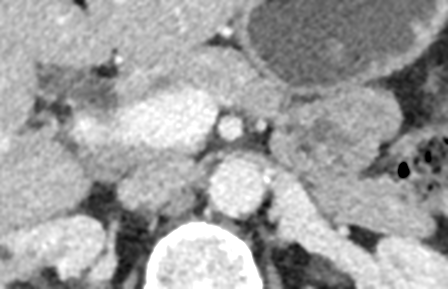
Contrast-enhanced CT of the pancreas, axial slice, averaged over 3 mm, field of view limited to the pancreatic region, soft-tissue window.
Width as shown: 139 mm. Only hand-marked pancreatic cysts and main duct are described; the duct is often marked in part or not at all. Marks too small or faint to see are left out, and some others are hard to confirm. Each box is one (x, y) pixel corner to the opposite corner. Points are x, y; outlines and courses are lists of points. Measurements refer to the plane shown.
{"cysts": "No pancreatic cyst is seen on this slice.", "main duct": "The main pancreatic duct meets this plane in two places, about 3 mm wide.", "position": "First duct segment: (143, 96). Second duct segment at (164, 80).", "impression": "Main duct up to about 3 mm wide where seen."}